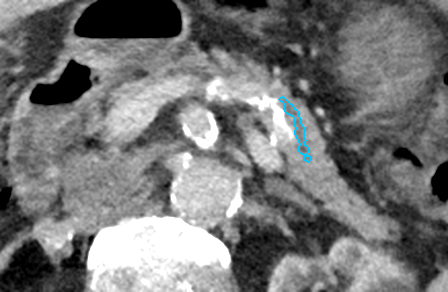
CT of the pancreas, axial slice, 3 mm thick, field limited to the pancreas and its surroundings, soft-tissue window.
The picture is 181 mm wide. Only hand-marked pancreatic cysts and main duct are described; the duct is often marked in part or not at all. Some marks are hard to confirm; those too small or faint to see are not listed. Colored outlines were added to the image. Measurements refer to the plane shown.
{"outlines": "The blue outline marks the main pancreatic duct.", "main duct": "A 25 mm stretch of the main pancreatic duct lies in the plane, 2 to 4 mm in caliber.", "impression": "Main pancreatic duct up to about 4 mm in this view."}